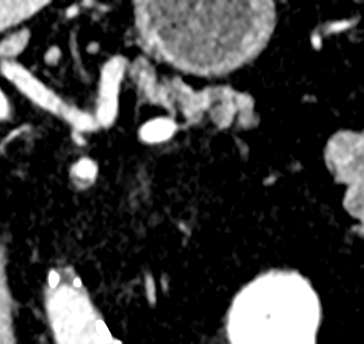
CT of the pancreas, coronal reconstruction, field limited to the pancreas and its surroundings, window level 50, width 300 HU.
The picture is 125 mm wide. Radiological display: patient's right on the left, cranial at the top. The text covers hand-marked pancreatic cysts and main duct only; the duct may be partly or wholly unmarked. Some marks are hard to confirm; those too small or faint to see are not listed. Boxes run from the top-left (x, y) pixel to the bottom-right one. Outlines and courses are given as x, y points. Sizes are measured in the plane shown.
Findings: Pancreatic cystic lesion, about 3 mm in this plane. Cyst at (216, 103).
Summary: 3 mm cystic lesion in the pancreas.